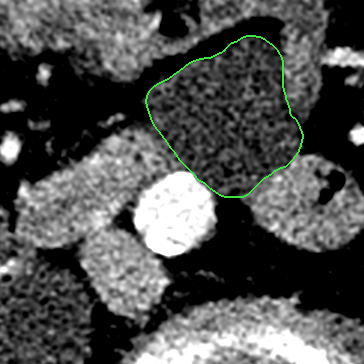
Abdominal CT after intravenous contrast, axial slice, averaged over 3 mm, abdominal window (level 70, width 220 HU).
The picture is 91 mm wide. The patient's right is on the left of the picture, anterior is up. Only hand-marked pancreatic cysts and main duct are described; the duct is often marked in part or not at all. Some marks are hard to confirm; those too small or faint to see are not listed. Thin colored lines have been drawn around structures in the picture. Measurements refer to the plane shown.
- Outlines: The green outline marks a pancreatic cyst.
- Cysts: This slice shows a cystic lesion in the pancreas, about 40 mm.
- Measurements: Its attenuation is about 5 HU.
- Impression: Pancreatic cystic lesion.